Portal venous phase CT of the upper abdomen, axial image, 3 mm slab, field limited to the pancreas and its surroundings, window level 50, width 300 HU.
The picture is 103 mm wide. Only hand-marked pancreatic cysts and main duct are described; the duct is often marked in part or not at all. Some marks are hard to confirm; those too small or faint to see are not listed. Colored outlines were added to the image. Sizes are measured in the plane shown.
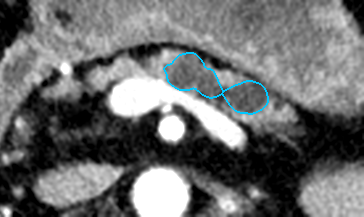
{"outlines": "The structure outlined in blue is a cystic lesion of the pancreas.", "cysts": "One pancreatic cystic lesion appears as two separate parts on this slice. They are listed from left to right on the picture. The first measures about 18 x 10 mm. The second is about 13 x 9 mm. The first and second lie within 3 mm of each other; together they span about 30 x 11 mm.", "measurements": "The first measures about 25 HU. The attenuation of the second is about 10 HU; the surrounding tissue measures about 65 HU.", "impression": "Pancreatic cystic lesion."}